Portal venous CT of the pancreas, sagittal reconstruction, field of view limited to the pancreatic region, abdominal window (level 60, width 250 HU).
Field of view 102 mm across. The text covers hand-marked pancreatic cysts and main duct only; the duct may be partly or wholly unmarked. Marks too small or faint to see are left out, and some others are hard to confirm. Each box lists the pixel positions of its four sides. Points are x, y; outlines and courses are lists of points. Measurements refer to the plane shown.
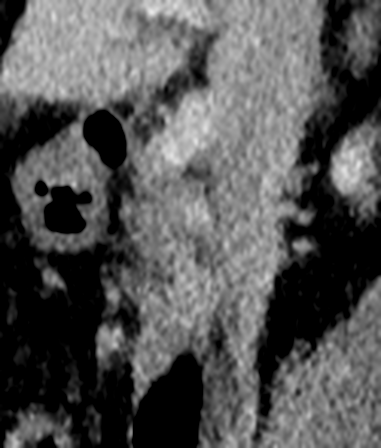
Description: This plane does not pass through a cyst. The main pancreatic duct is cut across, about 5 mm in caliber. Position of the main duct: (201, 248).
Summary: Main duct up to about 5 mm wide where seen.